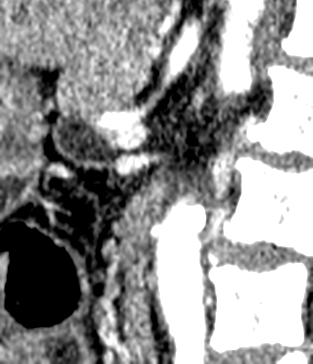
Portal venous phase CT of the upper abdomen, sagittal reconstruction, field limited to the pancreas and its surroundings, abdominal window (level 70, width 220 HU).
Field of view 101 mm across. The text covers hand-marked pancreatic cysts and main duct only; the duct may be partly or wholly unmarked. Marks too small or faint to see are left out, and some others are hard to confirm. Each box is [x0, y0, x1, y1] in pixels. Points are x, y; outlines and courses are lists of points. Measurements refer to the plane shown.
{"cysts": "A cyst is seen in the pancreas; it measures about 22 x 12 mm here.", "measurements": "Its attenuation is about 15 HU.", "position": "The edge of the cyst runs through 70,115 82,119 101,135 119,154 115,158 105,161 78,161 63,148 58,134 58,128 62,120.", "impression": "Pancreatic cyst, up to 22 mm."}